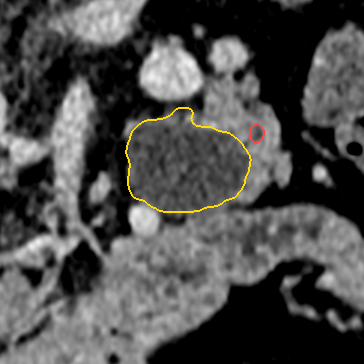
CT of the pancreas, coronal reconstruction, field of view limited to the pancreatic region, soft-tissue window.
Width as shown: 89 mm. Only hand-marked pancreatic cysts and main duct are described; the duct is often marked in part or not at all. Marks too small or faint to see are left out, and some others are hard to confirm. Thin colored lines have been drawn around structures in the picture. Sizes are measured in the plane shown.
FINDINGS: The structure outlined in yellow is a cystic lesion of the pancreas. The structure outlined in red is the main pancreatic duct. A cyst is seen in the pancreas; it measures about 30 by 25 mm here. It measures about 5 HU. The main duct crosses this plane, about 4 mm wide.
Impression: Cyst in the pancreas. Main duct up to about 4 mm wide where seen.